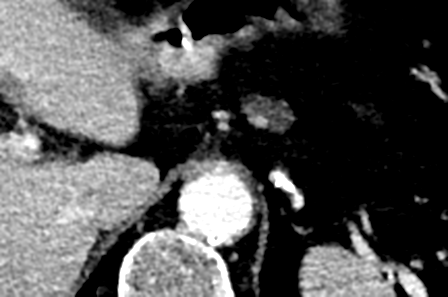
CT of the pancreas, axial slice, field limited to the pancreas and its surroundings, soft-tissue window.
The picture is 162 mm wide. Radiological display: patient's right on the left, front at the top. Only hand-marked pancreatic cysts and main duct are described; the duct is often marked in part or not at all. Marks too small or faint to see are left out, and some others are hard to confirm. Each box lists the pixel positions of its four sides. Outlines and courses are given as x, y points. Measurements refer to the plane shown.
On this image: Pancreatic cyst, about 2.0 x 1.1 cm in this plane. Its attenuation is about 10 HU. Outline of the cyst: (249, 96) (263, 96) (273, 102) (285, 104) (291, 112) (291, 125) (283, 132) (272, 132) (267, 127) (267, 122) (264, 118) (259, 116) (252, 117) (243, 110) (243, 100).
Summary: Pancreatic cyst, up to 20 mm.